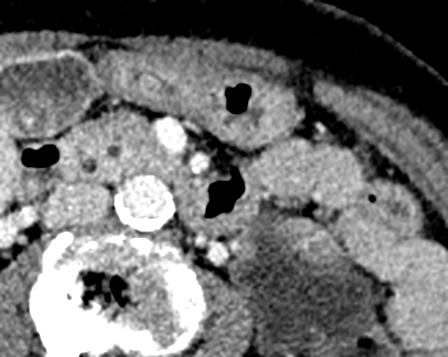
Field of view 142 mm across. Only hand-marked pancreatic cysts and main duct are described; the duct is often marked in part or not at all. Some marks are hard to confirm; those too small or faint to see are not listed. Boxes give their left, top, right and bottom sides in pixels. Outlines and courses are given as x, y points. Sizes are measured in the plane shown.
Portal venous phase CT of the upper abdomen, transverse slice, averaged over 3 mm, soft-tissue window.
- Cysts: No pancreatic cyst is seen on this slice.
- Main duct: The main pancreatic duct is cut across, about 4 mm in caliber.
- Position: Main duct: (113, 151).
- Impression: Main pancreatic duct up to about 4 mm in this view.